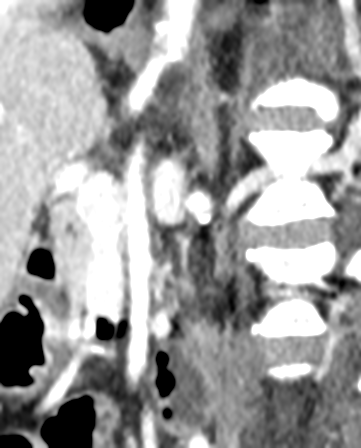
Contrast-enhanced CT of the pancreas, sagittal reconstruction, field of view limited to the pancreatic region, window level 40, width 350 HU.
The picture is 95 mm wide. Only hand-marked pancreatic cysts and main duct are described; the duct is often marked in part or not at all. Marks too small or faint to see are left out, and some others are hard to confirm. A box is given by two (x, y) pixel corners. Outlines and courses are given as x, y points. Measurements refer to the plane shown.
FINDINGS: No pancreatic cyst is seen on this plane. The main pancreatic duct is cut across, about 3 mm in diameter. Position of the main duct: (69, 228).
IMPRESSION: Main pancreatic duct up to about 3 mm in this view.